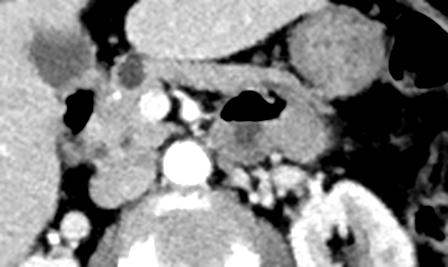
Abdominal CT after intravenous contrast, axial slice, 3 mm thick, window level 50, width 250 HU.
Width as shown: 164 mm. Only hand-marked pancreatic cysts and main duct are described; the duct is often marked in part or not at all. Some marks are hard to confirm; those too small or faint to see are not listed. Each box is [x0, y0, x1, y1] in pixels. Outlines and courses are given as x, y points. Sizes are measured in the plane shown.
On this image: Pancreatic cyst, about 14 by 10 mm in this plane. It measures about 10 HU. The main pancreatic duct is cut across, about 4 mm in caliber. Outline of the cyst: 132,54 142,54 144,56 142,62 143,78 140,84 133,88 127,88 120,82 118,71 121,64. Main duct: (126, 141).
Impression: Cyst in the pancreas. Main duct up to about 4 mm wide where seen.